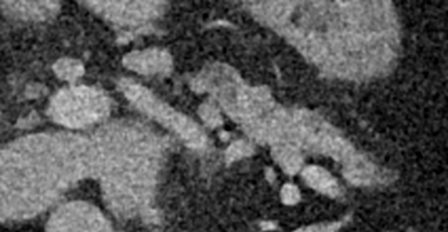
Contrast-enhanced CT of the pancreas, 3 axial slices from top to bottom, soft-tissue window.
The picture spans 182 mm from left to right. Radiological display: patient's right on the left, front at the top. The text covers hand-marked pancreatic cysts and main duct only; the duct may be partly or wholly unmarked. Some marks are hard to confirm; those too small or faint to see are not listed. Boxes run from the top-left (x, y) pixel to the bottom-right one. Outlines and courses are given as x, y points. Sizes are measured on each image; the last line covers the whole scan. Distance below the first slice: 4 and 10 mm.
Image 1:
This slice shows a cystic lesion in the pancreas, about 10 by 6 mm. Position of the cyst: (209, 69) to (231, 86).
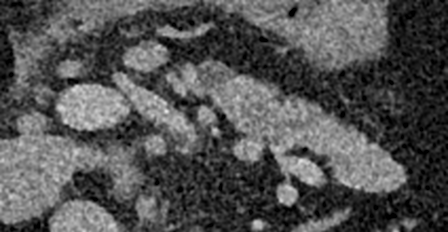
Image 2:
There is a pancreatic cystic lesion, measuring about 13 x 10 mm on this slice. Cyst: (197, 66) to (227, 88).
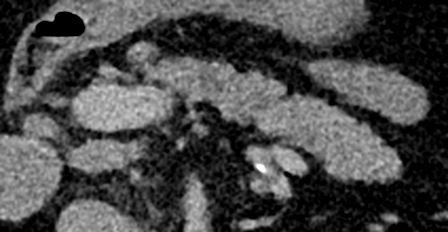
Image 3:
This slice shows a cystic lesion in the pancreas, about 9 by 6 mm. Position of the cyst: (198, 70) to (214, 86).
Summary: Pancreatic cystic lesion, up to 21 mm.